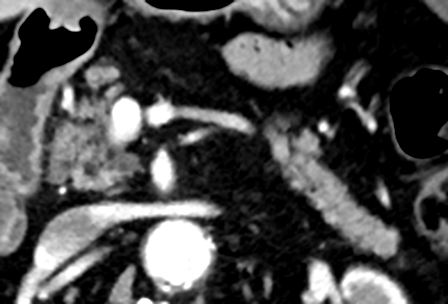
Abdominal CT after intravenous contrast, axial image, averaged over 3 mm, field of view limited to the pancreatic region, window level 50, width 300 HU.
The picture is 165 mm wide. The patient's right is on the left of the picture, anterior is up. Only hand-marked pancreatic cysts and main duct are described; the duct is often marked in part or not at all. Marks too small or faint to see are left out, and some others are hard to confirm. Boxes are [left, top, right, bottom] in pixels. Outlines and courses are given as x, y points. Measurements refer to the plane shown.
Pancreatic cystic lesion, about 9 by 6 mm in this plane. Outline of the cyst: 119,153 122,153 134,160 134,164 130,169 124,171 114,167 113,156.